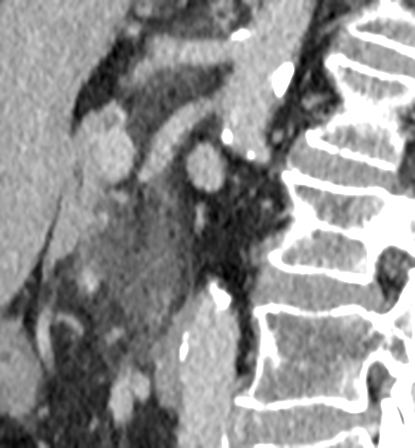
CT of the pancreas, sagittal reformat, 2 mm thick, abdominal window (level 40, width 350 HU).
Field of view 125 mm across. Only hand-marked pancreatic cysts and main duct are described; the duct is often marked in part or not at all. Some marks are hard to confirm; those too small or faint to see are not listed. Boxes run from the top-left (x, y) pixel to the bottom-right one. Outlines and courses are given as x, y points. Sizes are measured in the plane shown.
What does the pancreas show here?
This plane does not pass through a cyst. The main pancreatic duct is cut across, about 3 mm in diameter. Main duct at (78, 173).